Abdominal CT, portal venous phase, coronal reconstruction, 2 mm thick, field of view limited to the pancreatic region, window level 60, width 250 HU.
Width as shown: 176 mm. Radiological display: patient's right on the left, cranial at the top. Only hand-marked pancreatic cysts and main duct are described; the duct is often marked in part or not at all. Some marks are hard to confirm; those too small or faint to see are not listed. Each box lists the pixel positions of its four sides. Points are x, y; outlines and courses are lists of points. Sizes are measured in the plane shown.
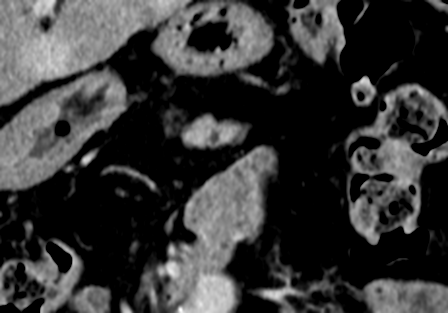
Findings: A cystic lesion is seen in the pancreas; it measures about 7 x 5 mm here. Cyst at left=208, top=130, right=220, bottom=147.
IMPRESSION: Pancreatic cystic lesion.